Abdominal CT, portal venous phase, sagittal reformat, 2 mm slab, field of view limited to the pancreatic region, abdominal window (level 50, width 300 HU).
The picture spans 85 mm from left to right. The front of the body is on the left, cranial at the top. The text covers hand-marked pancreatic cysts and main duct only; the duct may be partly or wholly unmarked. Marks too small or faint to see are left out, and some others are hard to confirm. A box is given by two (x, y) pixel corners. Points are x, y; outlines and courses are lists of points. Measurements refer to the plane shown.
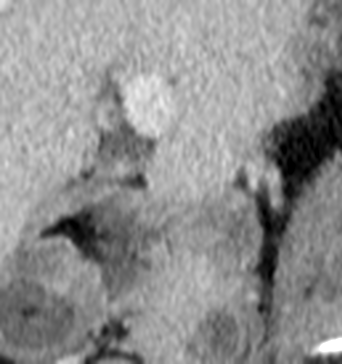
Description: There is a pancreatic cyst, measuring about 12 x 9 mm on this plane. It measures about 25 HU. Cyst: (199, 310)-(239, 356).
IMPRESSION: Pancreatic cyst.